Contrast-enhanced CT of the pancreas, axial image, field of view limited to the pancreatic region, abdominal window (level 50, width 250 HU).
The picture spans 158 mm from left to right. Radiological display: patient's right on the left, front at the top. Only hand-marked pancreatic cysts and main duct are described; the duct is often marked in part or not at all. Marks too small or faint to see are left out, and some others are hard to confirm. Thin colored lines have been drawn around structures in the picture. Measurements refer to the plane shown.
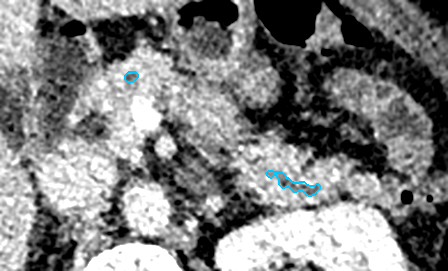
Description: The blue outline marks the main pancreatic duct. This slice does not pass through a cyst. The main pancreatic duct meets this plane in two places, about 3 mm in diameter.
Summary: Main duct up to about 3 mm wide where seen.